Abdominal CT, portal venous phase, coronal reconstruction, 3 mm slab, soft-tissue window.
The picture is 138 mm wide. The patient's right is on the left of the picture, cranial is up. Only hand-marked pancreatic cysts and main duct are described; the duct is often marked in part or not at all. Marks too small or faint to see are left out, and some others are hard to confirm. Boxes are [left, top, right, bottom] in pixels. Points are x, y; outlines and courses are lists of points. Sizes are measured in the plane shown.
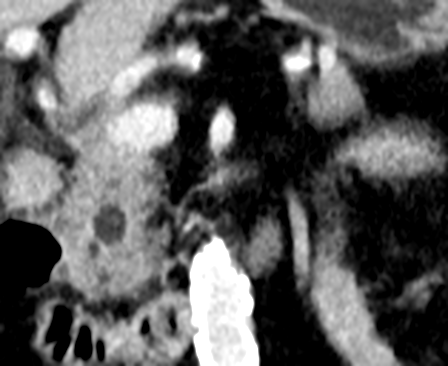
There is a pancreatic cystic lesion, measuring about 1.7 x 1.0 cm on this plane. Its attenuation is about 5 HU. It lies about 4 mm from the main duct. The main duct crosses this plane, about 3 mm wide. Outline of the cyst: 103,204 113,204 118,206 124,215 124,228 122,235 110,243 98,240 97,251 93,254 90,249 90,244 94,239 95,234 93,225 94,218 100,206. Main duct: (109, 187).